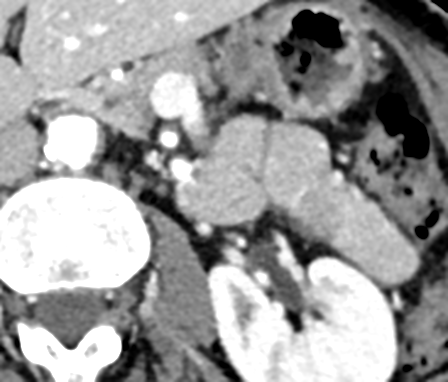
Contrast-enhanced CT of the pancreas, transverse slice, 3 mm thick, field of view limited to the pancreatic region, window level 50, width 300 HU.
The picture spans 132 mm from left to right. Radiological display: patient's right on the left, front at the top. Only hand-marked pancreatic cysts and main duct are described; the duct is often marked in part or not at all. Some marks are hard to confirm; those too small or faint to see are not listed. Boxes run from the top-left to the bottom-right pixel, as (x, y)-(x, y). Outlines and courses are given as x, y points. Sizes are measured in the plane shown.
This slice does not pass through a cyst. The main duct crosses this plane, about 3 mm in diameter. Position of the main duct: (110, 103).